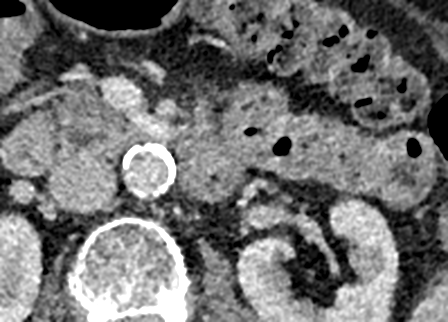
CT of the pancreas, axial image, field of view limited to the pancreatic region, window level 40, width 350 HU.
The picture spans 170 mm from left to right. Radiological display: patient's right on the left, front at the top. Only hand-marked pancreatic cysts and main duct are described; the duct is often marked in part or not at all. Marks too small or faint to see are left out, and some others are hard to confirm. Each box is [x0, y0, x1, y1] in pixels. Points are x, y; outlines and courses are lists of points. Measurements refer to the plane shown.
Findings: No pancreatic cyst is seen on this slice. The main duct crosses this plane, about 4 mm wide. Main duct: (101, 136).
IMPRESSION: Main pancreatic duct up to about 4 mm in this view.